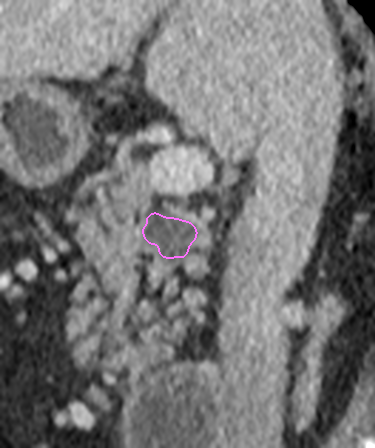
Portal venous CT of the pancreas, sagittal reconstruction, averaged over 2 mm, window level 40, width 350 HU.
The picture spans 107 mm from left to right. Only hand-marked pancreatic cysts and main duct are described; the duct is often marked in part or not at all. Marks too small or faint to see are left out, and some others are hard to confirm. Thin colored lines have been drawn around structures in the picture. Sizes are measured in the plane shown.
Description: The pink outline marks a pancreatic cyst. Pancreatic cystic lesion, about 1.5 x 1.2 cm in this plane. Its attenuation is about 10 HU; the surrounding tissue measures about 55 HU.
Summary: Pancreatic cystic lesion.